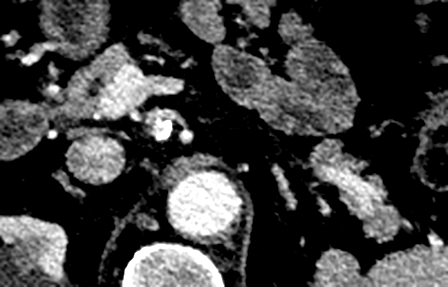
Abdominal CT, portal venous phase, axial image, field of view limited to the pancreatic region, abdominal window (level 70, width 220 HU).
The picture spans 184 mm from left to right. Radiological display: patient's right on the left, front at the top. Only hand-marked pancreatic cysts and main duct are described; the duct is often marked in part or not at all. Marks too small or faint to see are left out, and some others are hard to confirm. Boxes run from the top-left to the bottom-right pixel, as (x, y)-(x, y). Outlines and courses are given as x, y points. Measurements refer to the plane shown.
Description: This slice does not pass through a cyst. The main pancreatic duct is cut across, about 5 mm in diameter. Main duct: (95, 85).
Summary: Main pancreatic duct up to about 5 mm in this view.